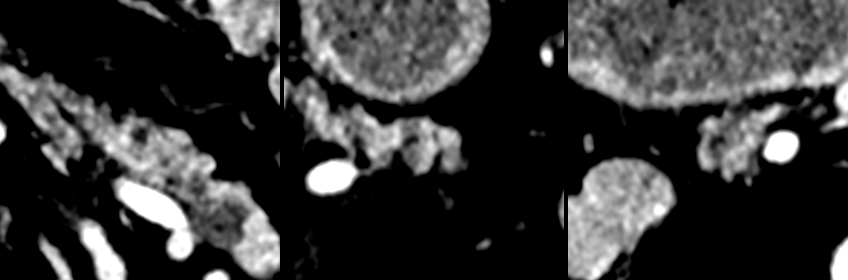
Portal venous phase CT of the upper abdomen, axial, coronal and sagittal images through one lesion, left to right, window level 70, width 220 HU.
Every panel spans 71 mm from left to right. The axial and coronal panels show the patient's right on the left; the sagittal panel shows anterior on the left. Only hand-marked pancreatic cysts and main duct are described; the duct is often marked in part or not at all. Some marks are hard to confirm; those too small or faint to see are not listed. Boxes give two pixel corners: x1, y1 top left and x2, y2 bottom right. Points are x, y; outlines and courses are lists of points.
- Lesion: All three panels show a cyst in the pancreas. On these planes it measures about 3 mm transverse, 3 mm anteroposterior and 3 mm craniocaudal. One further cyst is also in view.
- Position: Position of the cyst on the axial panel: (140, 136). Cyst on the coronal panel: (411, 140). Cyst on the sagittal panel: (719, 140).
- Impression: 3 mm cyst in the pancreas.